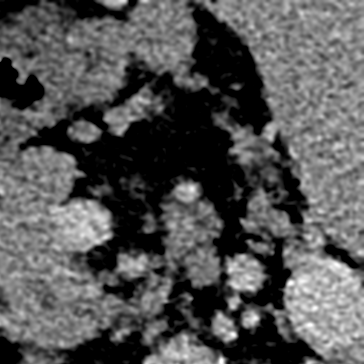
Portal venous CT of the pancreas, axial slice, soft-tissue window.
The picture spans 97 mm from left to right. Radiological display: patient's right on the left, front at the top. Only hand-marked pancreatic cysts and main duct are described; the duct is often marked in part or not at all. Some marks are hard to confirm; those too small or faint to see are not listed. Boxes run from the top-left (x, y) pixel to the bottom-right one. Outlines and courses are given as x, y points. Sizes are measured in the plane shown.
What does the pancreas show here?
This slice shows a cyst in the pancreas, about 7 x 5 mm. Cyst at (248, 160) to (271, 177).